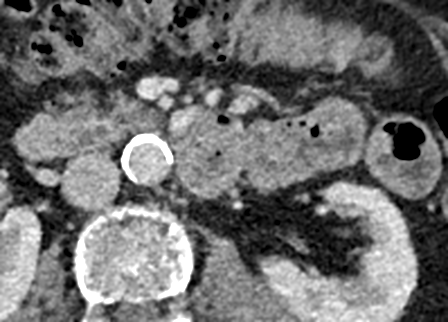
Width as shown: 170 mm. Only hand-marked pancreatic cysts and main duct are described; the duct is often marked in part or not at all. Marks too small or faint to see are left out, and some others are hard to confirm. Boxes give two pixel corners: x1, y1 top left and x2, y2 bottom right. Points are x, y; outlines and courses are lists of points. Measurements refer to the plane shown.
Contrast-enhanced CT of the pancreas, axial image, 3 mm slab, field limited to the pancreas and its surroundings, soft-tissue window.
No pancreatic cyst is seen on this slice. The main pancreatic duct is cut across, about 4 mm in caliber. Position of the main duct: (101, 131).